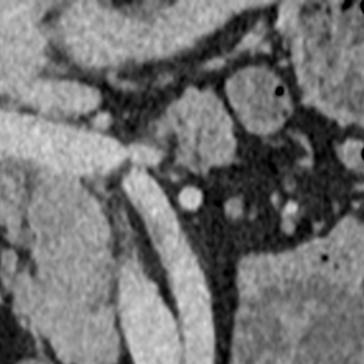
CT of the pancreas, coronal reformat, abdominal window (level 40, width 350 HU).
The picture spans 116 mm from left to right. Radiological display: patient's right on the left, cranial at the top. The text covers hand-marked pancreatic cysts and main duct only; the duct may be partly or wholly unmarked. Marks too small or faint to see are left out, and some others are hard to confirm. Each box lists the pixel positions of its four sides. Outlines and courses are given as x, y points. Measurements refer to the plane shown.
Pancreatic cystic lesion, about 10 by 7 mm in this plane. The main pancreatic duct is cut across, about 3 mm in caliber. The edge of the cyst runs through (153, 124) (157, 126) (155, 136) (164, 144) (164, 149) (158, 149) (148, 144) (134, 142) (145, 133) (148, 126). Main duct at (212, 132).